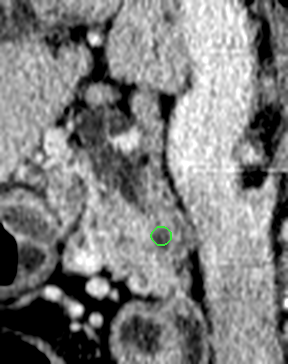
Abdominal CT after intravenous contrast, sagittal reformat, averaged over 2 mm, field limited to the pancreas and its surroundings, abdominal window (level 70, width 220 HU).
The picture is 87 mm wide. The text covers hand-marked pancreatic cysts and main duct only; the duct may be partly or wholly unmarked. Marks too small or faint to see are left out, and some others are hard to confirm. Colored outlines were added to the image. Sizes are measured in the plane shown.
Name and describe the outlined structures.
The structure outlined in green is a cystic lesion of the pancreas. There is a pancreatic cyst, measuring about 6 by 5 mm on this plane.